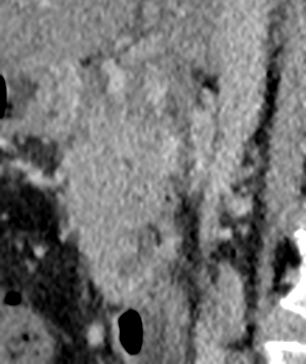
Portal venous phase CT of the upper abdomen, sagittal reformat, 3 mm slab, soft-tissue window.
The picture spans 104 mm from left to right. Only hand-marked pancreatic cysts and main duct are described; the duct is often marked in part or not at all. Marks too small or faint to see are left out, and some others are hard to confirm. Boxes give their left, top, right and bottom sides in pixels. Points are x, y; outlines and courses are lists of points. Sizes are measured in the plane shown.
- Cysts: There is a pancreatic cyst, measuring about 8 x 3 mm on this plane.
- Position: Position of the cyst: left=147, top=224, right=160, bottom=243.
- Impression: Pancreatic cyst.